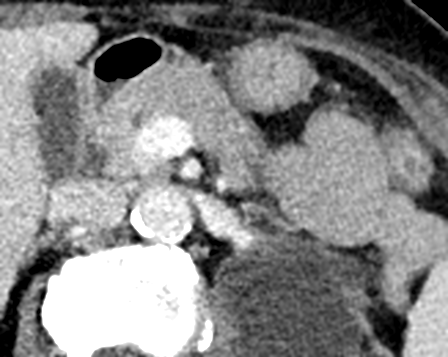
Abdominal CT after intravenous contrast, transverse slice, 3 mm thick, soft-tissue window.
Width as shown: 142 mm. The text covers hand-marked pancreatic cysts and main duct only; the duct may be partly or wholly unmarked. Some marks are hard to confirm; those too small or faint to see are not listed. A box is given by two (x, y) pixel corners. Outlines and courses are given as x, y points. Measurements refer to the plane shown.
Description: This slice does not pass through a cyst. The main duct crosses this plane, about 3 mm in diameter. Position of the main duct: (136, 120).
IMPRESSION: Main duct up to about 3 mm wide where seen.